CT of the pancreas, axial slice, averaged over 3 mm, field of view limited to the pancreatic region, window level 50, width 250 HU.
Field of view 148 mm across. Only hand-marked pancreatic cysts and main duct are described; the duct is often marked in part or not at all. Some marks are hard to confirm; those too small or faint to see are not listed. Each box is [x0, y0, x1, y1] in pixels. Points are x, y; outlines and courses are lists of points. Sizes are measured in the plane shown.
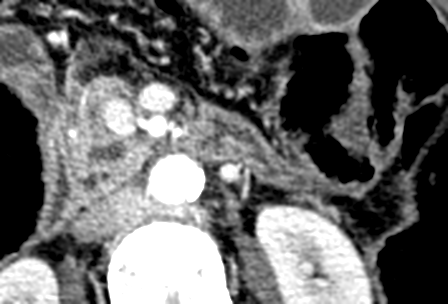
- Cysts: Pancreatic cystic lesion, about 12 x 6 mm in this plane.
- Measurements: It lies about 4 mm from the main duct.
- Main duct: The main pancreatic duct is cut across, about 3 mm wide.
- Position: Cyst: [90, 142, 123, 160]. Main duct at (104, 176).
- Impression: Pancreatic cystic lesion. Main duct up to about 3 mm wide where seen.